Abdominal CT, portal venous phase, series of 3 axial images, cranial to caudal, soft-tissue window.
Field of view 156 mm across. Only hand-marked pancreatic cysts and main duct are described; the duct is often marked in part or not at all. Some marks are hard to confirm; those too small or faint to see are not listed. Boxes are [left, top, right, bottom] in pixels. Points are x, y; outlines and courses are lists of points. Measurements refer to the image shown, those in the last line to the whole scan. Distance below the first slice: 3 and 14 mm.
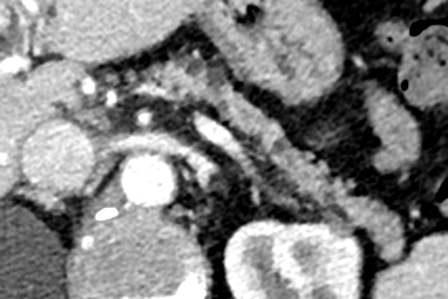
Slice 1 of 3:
Four pancreatic cysts are seen on this slice. They are listed from left to right, the upper first where one lies above another. The first measures about 7 by 5 mm. The second measures about 9 x 7 mm. The third measures about 4 mm. The fourth measures about 6 by 5 mm. The first and second lie within 3 mm of each other; together they span about 15 x 10 mm. Position of the first cyst: [186, 59, 202, 74]. Second cyst at [206, 67, 225, 91]. Third cyst: (222, 106). Fourth cyst: [272, 140, 284, 153].
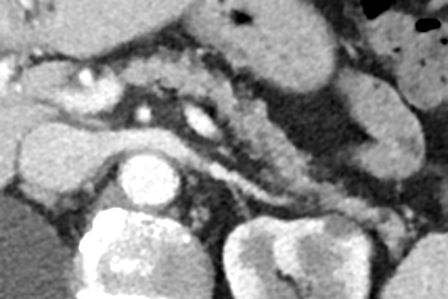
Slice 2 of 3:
This slice shows two cysts in the pancreas. They are listed from left to right on the picture. The first is about 4 mm. The second is about 5 mm. First cyst: (216, 74). Position of the second cyst: [379, 209, 389, 223].
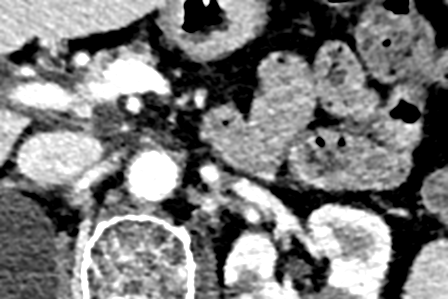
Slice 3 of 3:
A cyst is seen in the pancreas; it measures about 5 mm here. Position of the cyst: (135, 48).
Impression: The largest cyst measures up to 12 mm.